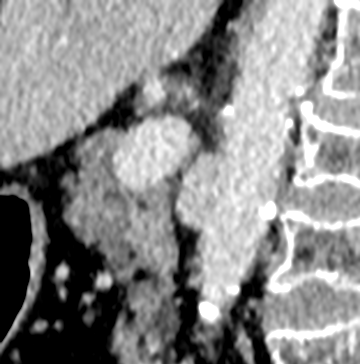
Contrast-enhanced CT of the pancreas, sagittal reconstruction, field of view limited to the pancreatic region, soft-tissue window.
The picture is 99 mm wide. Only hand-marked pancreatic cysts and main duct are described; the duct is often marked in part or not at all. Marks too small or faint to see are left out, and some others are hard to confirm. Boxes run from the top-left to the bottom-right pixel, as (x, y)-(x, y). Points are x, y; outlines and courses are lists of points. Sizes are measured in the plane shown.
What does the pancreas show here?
There are two pancreatic cystic lesions in view. From left to right on the picture: The first is about 3 mm. The second is about 5 mm. First cyst: (131, 254). Position of the second cyst: (142, 203).